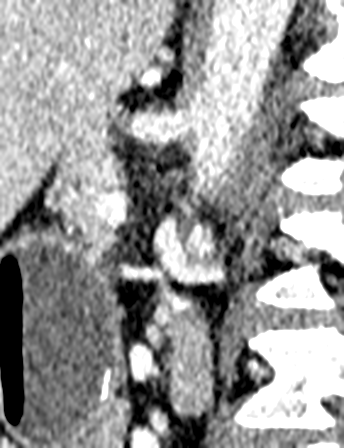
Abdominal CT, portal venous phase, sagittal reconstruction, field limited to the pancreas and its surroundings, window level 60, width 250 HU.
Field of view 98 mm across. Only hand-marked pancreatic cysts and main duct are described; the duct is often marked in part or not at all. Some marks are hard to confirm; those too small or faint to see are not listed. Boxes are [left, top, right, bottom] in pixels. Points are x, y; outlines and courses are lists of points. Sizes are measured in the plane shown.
Findings: No pancreatic cyst is seen on this plane. The main duct crosses this plane, about 3 mm in caliber. Main duct: (76, 185).
Conclusion: Main duct up to about 3 mm wide where seen.